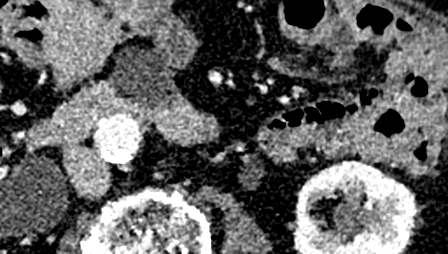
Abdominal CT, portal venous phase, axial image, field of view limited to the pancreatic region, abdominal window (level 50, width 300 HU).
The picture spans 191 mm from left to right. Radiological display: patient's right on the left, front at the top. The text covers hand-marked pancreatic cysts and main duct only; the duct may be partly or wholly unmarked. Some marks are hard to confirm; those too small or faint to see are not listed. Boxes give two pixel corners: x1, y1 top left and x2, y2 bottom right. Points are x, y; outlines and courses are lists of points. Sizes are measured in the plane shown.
FINDINGS: A cyst is seen in the pancreas; it measures about 31 by 25 mm here. Position of the cyst: x1=110 y1=46 x2=174 y2=109.
Impression: Pancreatic cyst.